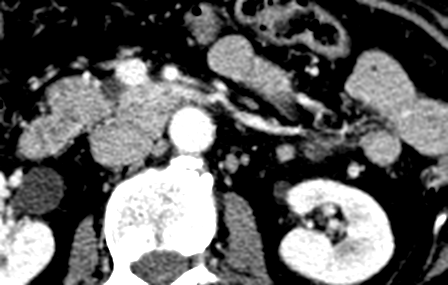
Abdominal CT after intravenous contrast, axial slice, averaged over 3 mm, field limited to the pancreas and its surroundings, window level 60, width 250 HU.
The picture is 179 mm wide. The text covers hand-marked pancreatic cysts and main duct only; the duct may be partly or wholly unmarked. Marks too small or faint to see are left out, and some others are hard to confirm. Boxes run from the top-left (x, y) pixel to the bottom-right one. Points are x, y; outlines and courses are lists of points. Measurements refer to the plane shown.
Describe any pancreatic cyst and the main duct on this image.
There is a pancreatic cyst, measuring about 11 by 10 mm on this slice. Its attenuation is about 10 HU; the surrounding tissue measures about 105 HU. The main pancreatic duct is cut across, about 2 mm wide. Cyst at (101, 77) to (125, 102). Main duct at (53, 130).